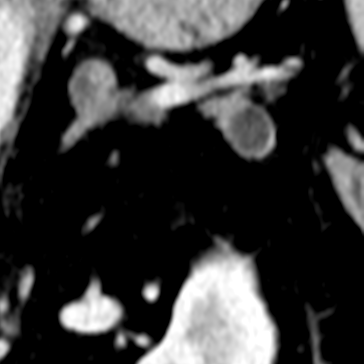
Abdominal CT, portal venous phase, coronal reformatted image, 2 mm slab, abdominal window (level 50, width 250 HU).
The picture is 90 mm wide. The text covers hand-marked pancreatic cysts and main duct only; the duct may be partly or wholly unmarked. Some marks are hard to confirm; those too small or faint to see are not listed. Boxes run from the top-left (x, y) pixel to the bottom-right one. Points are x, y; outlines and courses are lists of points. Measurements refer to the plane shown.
FINDINGS: There is a pancreatic cystic lesion, measuring about 12 x 10 mm on this plane. It measures about 10 HU. The edge of the cyst runs through 249,107 264,109 270,119 266,140 257,150 247,150 235,145 230,131 230,125 238,113.
Summary: Pancreatic cystic lesion.